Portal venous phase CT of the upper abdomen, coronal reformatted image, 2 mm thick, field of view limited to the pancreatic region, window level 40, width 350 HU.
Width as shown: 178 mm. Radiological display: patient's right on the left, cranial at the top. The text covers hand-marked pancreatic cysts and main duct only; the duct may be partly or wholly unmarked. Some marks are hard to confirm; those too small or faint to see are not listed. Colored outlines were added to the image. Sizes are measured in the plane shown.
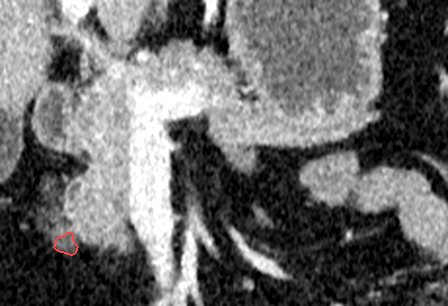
The structure outlined in red is a cystic lesion of the pancreas. Pancreatic cyst, about 9 x 8 mm in this plane.